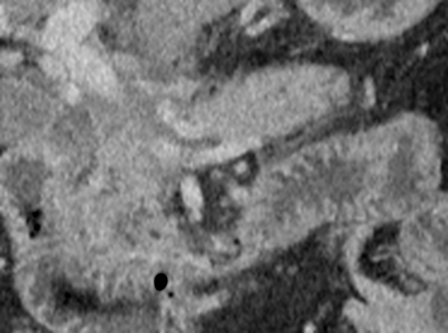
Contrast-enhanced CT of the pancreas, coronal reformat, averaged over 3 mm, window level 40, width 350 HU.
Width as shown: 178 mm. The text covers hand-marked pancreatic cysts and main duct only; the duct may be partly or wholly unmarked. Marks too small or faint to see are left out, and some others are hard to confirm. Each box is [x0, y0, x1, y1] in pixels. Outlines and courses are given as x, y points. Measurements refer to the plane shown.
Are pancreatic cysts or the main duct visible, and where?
There are two pancreatic cysts in view. They are listed from left to right on the picture. The first is about 13 by 7 mm. The second measures about 7 x 3 mm. The main pancreatic duct is cut across, about 2 mm in diameter. The edge of the first cyst runs through 112,176 117,178 115,183 120,188 120,190 114,193 104,194 98,200 95,200 94,198 106,185 106,181. Second cyst at [139, 202, 150, 216]. Main duct: (282, 87).